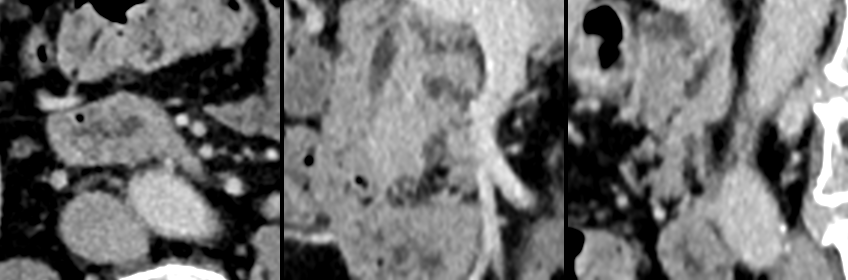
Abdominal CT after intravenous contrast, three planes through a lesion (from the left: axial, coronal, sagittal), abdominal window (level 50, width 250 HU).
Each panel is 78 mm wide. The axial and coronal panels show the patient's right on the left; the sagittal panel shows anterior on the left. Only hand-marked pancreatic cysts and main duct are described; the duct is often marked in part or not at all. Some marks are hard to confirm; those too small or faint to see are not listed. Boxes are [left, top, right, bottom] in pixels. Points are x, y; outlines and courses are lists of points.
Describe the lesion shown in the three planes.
All three panels show a cystic lesion in the pancreas. On these planes it measures about 7 mm transverse, 7 mm anteroposterior and 9 mm craniocaudal. It extends beyond these planes, to about 16 mm at its longest. The panels also cut one other cystic lesion. The main pancreatic duct is visible on the coronal and sagittal panels, about 3 mm in diameter. Cyst on the axial panel at [118, 116, 141, 135]. Position of the cyst on the coronal panel: [419, 250, 442, 273]. Outline of the cyst on the sagittal panel: 679,241 685,241 691,253 700,261 701,268 698,272 694,273 685,268 684,258 676,249 676,244.